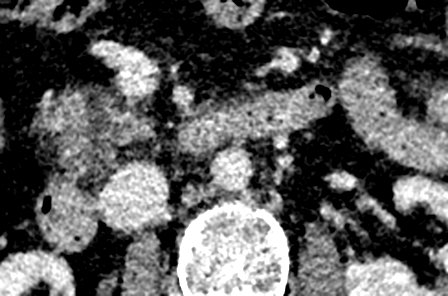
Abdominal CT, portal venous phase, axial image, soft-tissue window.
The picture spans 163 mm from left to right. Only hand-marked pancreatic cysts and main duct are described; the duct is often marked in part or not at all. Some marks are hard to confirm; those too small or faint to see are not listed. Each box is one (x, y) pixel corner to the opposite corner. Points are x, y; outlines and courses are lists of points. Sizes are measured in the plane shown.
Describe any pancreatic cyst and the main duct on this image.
This slice shows a cystic lesion in the pancreas, about 33 x 9 mm. It measures about 10 HU, against about 50 HU in the tissue around it. The edge of the cyst runs through 91,92 100,97 99,105 107,112 110,121 107,128 94,134 100,140 104,149 103,157 108,171 107,174 97,182 81,180 90,164 87,149 94,135 89,128 87,117 88,109 84,103 84,98.